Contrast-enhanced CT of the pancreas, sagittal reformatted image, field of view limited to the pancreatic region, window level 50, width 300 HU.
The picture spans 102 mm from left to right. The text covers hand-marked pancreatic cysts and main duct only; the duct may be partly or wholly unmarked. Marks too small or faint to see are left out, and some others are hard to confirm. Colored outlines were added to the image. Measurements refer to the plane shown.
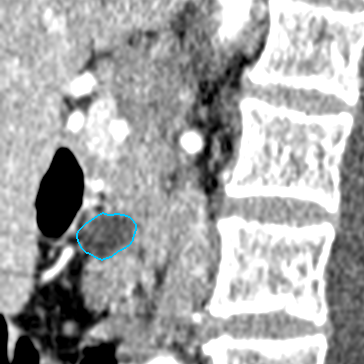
Description: The structure outlined in blue is a cystic lesion of the pancreas. Pancreatic cystic lesion, about 16 x 12 mm in this plane. Its attenuation is about 10 HU.
Impression: Pancreatic cystic lesion.